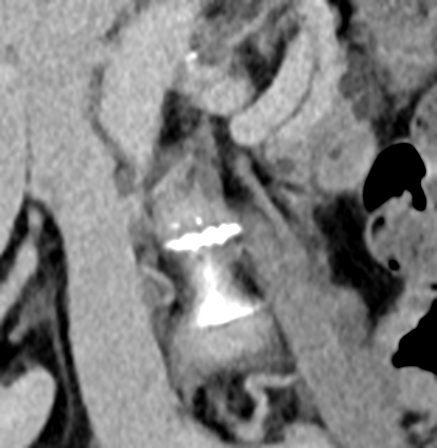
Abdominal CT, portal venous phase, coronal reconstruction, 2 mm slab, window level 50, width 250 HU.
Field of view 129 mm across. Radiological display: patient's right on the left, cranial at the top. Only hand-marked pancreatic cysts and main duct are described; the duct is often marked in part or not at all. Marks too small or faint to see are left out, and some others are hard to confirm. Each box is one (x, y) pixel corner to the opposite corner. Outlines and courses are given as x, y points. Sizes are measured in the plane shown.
- Cysts: This plane shows two cysts in the pancreas. They are listed from left to right on the picture. The first is about 6 by 4 mm. The second is about 20 by 12 mm.
- Measurements: The second measures about 5 HU.
- Main duct: The main duct crosses this plane, about 4 mm in caliber.
- Position: Position of the first cyst: (273, 160) to (293, 173). Second cyst: (340, 55) to (383, 119). Position of the main duct: (335, 154).
- Impression: Two cystic lesions of the pancreas on this image. Main pancreatic duct up to about 4 mm in this view.